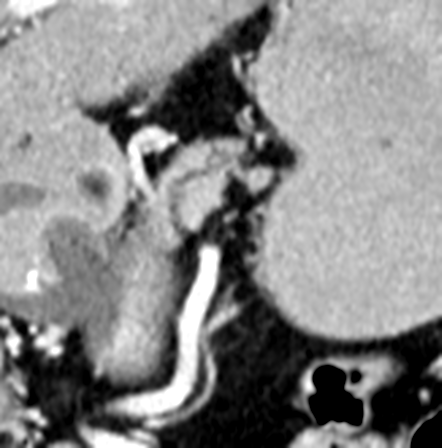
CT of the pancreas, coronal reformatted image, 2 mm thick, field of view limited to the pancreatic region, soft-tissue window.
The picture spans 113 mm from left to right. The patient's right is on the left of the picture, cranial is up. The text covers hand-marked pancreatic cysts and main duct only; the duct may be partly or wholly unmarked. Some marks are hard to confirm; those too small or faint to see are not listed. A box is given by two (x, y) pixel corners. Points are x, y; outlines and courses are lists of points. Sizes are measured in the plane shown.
- Cysts: This plane does not pass through a cyst.
- Main duct: A 12 mm stretch of the main pancreatic duct lies in the plane, about 2 mm in caliber.
- Position: Course of the main duct: (179, 182) (208, 168).
- Impression: Main pancreatic duct up to about 2 mm in this view.